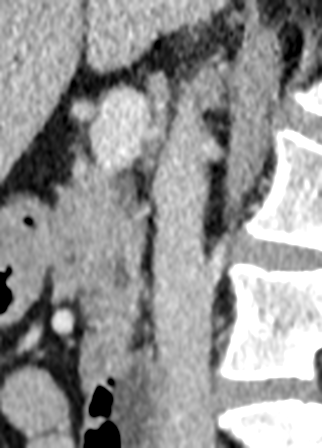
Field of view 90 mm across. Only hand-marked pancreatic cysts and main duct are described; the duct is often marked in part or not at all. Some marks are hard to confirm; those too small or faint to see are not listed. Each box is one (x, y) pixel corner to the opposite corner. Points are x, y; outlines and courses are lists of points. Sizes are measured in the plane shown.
Portal venous CT of the pancreas, sagittal reformat, averaged over 2 mm, soft-tissue window.
Description: The main pancreatic duct is cut across, about 4 mm wide. Main duct at (122, 278).
Conclusion: Main duct up to about 4 mm wide where seen.